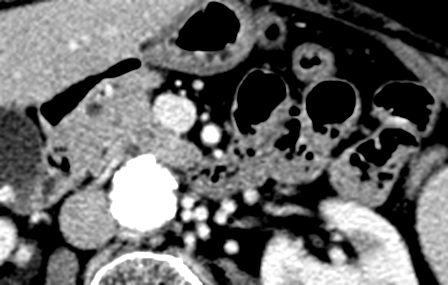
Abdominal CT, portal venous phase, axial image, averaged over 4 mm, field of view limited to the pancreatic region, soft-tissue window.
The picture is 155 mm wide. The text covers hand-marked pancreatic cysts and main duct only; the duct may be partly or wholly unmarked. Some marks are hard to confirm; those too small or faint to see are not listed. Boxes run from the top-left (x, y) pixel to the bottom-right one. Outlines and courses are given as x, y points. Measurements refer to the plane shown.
This slice shows two cystic lesions in the pancreas. They are listed from left to right on the picture. The first is about 6 by 5 mm. The second is about 5 mm. First cyst: (85, 101) to (101, 115). Second cyst at (125, 145) to (138, 154).